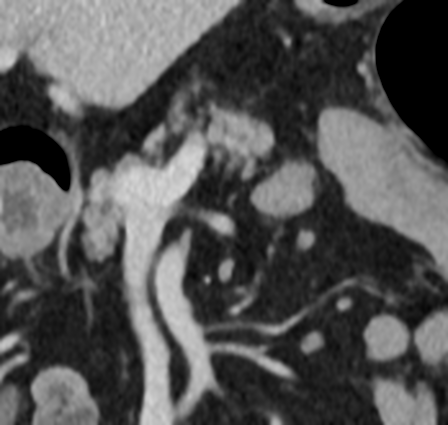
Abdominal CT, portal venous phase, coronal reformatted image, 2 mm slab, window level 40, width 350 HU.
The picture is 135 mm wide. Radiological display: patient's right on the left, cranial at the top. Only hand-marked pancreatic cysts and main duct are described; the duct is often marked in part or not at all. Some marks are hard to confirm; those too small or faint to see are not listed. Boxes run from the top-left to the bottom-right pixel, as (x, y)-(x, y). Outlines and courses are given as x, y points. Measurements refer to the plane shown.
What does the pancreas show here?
The main duct is cut in two separate segments on this plane, about 3 mm in caliber. Position of the first duct segment: (105, 208). Second duct segment at (242, 138).